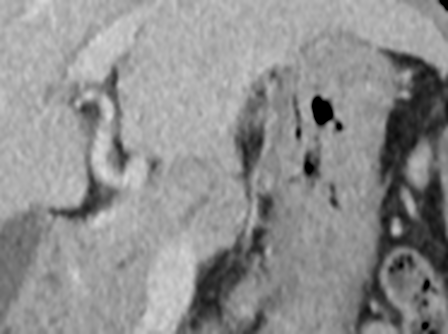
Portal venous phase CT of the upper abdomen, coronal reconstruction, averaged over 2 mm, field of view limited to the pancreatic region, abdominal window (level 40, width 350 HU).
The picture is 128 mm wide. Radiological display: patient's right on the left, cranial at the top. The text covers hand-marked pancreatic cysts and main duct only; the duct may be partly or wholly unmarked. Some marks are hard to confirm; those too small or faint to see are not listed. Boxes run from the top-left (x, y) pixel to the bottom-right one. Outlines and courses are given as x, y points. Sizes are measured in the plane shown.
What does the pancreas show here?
This plane does not pass through a cyst. The main pancreatic duct meets this plane in two places, about 3 mm wide. First duct segment at (120, 266). Course of the second duct segment: 185,223 203,200.